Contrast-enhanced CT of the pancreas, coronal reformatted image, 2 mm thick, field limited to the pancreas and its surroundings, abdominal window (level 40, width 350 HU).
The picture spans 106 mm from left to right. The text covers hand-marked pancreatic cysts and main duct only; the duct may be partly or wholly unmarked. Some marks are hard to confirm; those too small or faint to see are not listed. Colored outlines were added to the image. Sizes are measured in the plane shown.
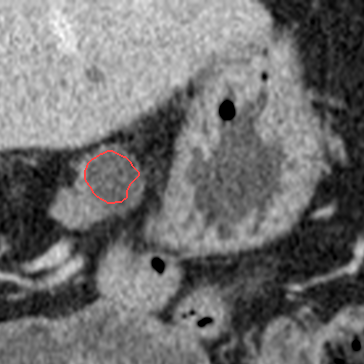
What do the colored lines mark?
The structure outlined in red is a cystic lesion of the pancreas. A cyst is seen in the pancreas; it measures about 15 mm here. It measures about 15 HU.